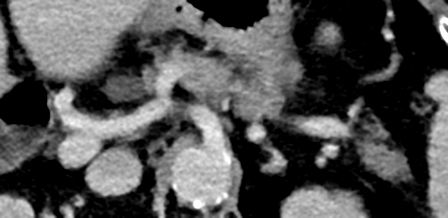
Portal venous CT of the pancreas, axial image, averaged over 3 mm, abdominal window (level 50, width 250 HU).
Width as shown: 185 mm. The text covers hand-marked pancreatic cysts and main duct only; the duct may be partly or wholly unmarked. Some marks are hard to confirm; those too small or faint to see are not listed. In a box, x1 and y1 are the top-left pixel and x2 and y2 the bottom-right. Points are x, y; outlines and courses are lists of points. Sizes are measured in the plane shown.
A cystic lesion is seen in the pancreas; it measures about 17 by 12 mm here. It measures about 10 HU. The edge of the cyst runs through 119,74 131,74 136,77 143,86 141,94 130,100 125,100 120,102 110,99 103,91 104,86 110,77.